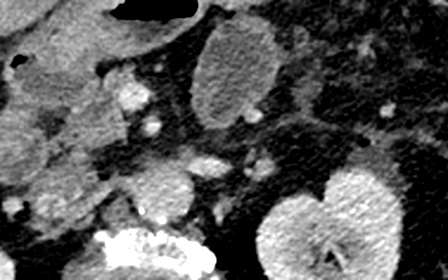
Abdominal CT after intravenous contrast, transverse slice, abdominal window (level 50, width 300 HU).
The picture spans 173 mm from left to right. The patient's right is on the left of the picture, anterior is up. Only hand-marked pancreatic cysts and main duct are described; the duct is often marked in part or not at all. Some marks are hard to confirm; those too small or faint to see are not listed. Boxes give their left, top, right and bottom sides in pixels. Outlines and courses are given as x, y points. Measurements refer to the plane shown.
This slice does not pass through a cyst. The main duct crosses this plane, about 8 mm wide. Main duct at (95, 111).